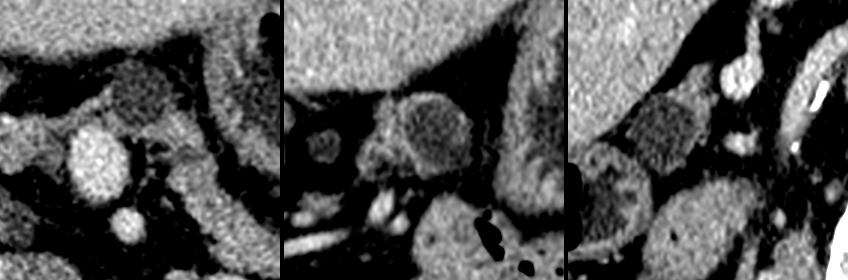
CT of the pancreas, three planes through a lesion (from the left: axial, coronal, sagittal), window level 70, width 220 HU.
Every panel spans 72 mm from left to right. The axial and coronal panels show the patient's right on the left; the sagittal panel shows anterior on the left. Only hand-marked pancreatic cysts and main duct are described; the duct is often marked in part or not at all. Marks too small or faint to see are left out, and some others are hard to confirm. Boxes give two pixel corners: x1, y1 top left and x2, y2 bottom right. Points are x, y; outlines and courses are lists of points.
- Lesion: The three planes cross in a pancreatic cyst. On these planes it measures about 17 mm transverse, 16 mm anteroposterior and 16 mm craniocaudal. The panels also cut one other cyst.
- Measurements: The attenuation of the central lesion is about 10 HU.
- Position: Cyst on the axial panel: x1=108 y1=68 x2=170 y2=128. Cyst on the coronal panel: x1=400 y1=103 x2=465 y2=163. Cyst on the sagittal panel at x1=633 y1=98 x2=696 y2=161.
- Impression: 17 mm cyst in the pancreas.